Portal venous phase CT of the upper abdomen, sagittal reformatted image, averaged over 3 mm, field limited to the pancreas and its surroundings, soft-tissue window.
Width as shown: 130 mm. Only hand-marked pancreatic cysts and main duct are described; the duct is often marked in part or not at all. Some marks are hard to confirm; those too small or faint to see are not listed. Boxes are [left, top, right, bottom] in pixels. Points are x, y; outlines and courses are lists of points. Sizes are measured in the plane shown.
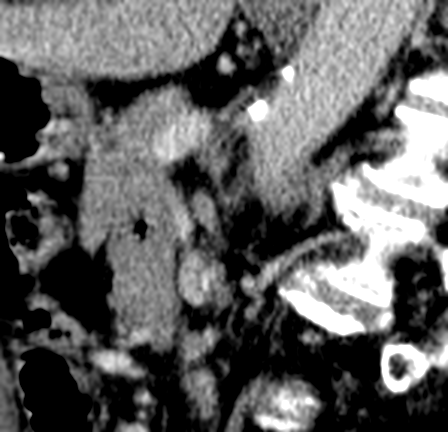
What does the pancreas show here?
No pancreatic cyst is seen on this plane. The main pancreatic duct is cut across, about 3 mm in diameter. Main duct: (112, 144).